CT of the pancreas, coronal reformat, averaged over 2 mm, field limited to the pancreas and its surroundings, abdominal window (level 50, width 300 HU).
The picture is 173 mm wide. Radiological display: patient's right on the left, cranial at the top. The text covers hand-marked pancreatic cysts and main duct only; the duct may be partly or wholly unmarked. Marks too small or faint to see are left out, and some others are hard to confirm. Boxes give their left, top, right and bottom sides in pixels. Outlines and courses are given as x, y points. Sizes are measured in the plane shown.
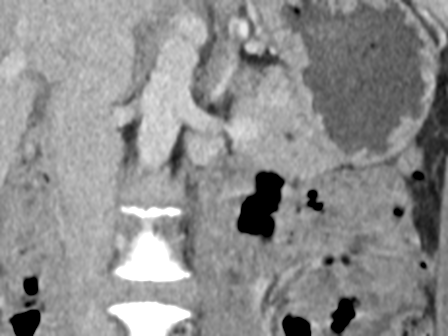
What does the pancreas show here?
This plane does not pass through a cyst. The main duct crosses this plane, about 3 mm wide. Position of the main duct: (288, 135).